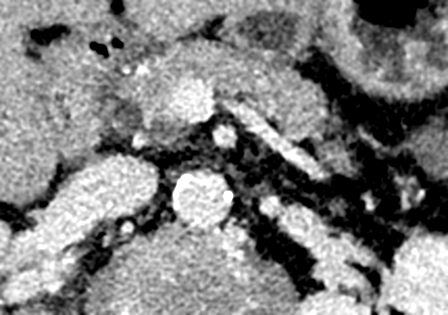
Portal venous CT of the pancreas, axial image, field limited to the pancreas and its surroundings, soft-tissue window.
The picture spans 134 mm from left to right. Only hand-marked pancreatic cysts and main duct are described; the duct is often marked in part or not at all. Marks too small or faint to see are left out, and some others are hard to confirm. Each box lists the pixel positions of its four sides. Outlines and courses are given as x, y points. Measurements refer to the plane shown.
- Cysts: There is a pancreatic cystic lesion, measuring about 6 x 4 mm on this slice.
- Main duct: The main pancreatic duct is cut across, about 2 mm in caliber.
- Position: Cyst: left=151, top=120, right=171, bottom=135. Main duct at (194, 66).
- Impression: Cystic lesion in the pancreas. Main duct up to about 2 mm wide where seen.